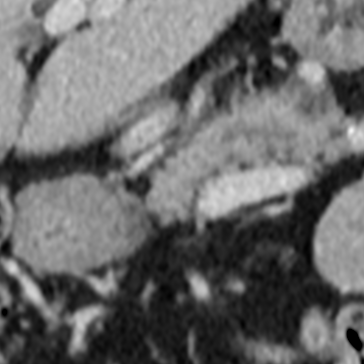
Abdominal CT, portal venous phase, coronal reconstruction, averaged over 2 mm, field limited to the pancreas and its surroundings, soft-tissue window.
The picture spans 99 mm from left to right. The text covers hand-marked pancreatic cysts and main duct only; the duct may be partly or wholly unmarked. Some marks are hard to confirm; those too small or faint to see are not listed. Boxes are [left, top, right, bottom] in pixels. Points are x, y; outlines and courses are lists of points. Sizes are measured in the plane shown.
This plane shows two cystic lesions in the pancreas. From left to right on the picture: The first is about 8 x 6 mm. The second is about 5 mm. The main duct is cut in three separate segments on this plane, about 3 mm in caliber. First cyst: [119, 198, 146, 219]. Second cyst at [297, 95, 315, 108]. First duct segment at (229, 136). Second duct segment at (249, 133). Third duct segment: (288, 136).